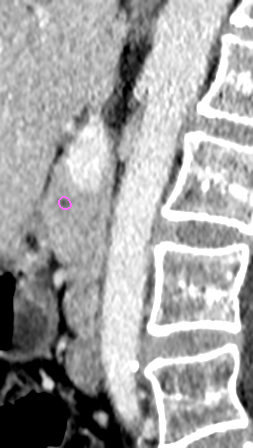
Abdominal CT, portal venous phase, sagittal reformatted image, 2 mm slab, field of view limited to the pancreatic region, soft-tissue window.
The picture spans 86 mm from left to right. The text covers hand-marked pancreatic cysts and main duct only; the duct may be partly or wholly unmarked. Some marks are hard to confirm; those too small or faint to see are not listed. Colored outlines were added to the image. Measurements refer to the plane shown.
On this image: The pink outline marks the main pancreatic duct. This plane does not pass through a cyst. The main pancreatic duct is cut across, about 3 mm wide.
IMPRESSION: Main pancreatic duct up to about 3 mm in this view.